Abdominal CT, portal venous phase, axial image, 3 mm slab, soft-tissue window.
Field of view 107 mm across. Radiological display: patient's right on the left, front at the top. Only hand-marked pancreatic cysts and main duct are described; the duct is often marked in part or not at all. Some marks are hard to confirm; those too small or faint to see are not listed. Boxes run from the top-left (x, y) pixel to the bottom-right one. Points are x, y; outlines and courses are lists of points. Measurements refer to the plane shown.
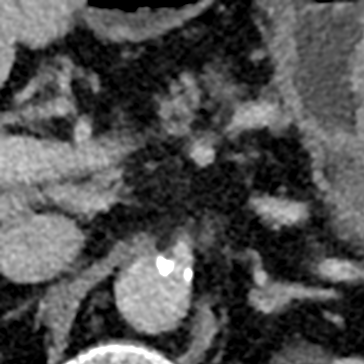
Description: A cystic lesion is seen in the pancreas; it measures about 6 by 5 mm here. Cyst: (213, 59) to (231, 75).
Summary: Cystic lesion in the pancreas.